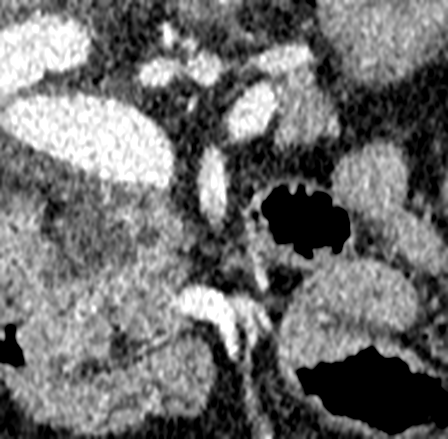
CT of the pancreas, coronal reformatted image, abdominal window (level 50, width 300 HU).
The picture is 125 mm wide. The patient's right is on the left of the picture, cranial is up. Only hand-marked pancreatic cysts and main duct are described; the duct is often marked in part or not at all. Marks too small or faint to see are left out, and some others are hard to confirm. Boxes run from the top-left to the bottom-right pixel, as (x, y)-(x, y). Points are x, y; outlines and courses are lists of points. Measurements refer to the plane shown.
- Cysts: A cystic lesion is seen in the pancreas; it measures about 35 x 17 mm here.
- Measurements: Its attenuation is about 20 HU; the surrounding tissue measures about 85 HU.
- Position: Outline of the cyst: (67, 219) (119, 219) (125, 236) (135, 238) (143, 227) (149, 227) (157, 231) (158, 240) (151, 246) (135, 240) (136, 260) (131, 266) (114, 271) (104, 267) (88, 278) (55, 278) (46, 286) (42, 274) (63, 269) (61, 255) (73, 247) (72, 239) (60, 228).
- Impression: 35 mm cystic lesion in the pancreas.